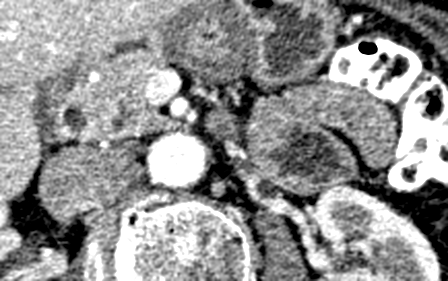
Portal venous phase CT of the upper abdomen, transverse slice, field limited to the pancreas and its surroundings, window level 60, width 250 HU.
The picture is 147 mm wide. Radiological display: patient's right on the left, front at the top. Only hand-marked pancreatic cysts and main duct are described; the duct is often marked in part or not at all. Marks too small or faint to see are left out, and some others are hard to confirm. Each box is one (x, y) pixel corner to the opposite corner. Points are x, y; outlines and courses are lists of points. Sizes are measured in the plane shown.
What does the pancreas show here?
No pancreatic cyst is seen on this slice. The main duct crosses this plane, about 3 mm in diameter. Position of the main duct: (117, 123).